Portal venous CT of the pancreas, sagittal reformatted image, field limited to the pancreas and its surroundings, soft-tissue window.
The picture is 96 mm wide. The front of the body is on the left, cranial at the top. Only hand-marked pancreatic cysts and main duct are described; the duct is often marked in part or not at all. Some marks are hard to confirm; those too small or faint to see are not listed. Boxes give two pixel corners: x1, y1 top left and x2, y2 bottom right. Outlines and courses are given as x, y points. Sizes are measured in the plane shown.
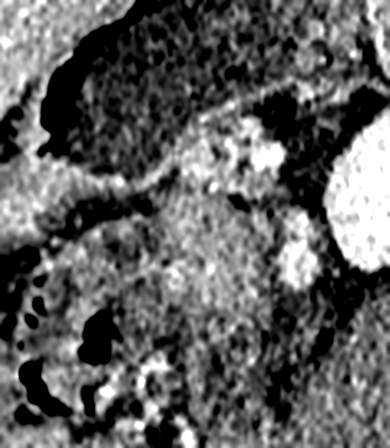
No pancreatic cyst is seen on this plane. The main duct crosses this plane, about 3 mm wide. Main duct: (220, 156).